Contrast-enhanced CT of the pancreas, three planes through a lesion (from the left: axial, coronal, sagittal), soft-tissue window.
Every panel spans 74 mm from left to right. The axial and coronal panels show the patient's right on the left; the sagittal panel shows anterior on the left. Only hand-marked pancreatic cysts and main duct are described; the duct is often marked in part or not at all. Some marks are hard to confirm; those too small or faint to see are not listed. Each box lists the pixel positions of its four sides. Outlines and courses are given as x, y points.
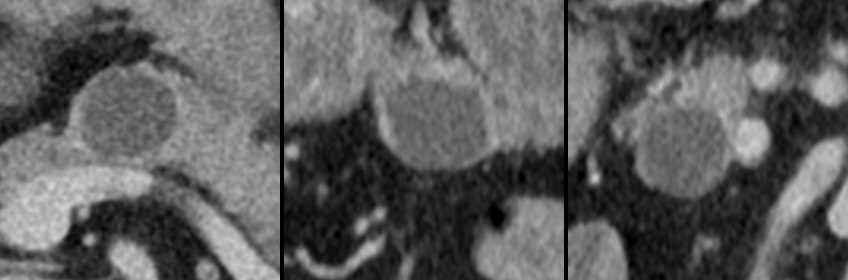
Findings: Pancreatic cystic lesion, seen in three planes. Dimensions on these planes: 27 (transverse) x 25 (AP) x 26 (craniocaudal) mm. It measures about 5 HU. The edge of the cyst on the axial panel runs through (131, 70) (140, 71) (160, 80) (173, 91) (176, 105) (176, 126) (168, 139) (156, 149) (142, 156) (124, 158) (115, 164) (109, 165) (99, 162) (83, 140) (80, 132) (82, 118) (80, 106) (88, 85) (103, 72) (116, 71) (125, 73). The edge of the cyst on the coronal panel runs through (411, 72) (416, 72) (426, 80) (442, 80) (455, 89) (473, 89) (477, 91) (484, 109) (485, 146) (482, 152) (464, 168) (459, 170) (435, 168) (421, 170) (405, 163) (393, 151) (394, 139) (384, 98) (385, 94) (392, 87) (401, 83). The edge of the cyst on the sagittal panel runs through (697, 104) (710, 110) (721, 120) (729, 143) (729, 149) (725, 156) (728, 164) (721, 178) (701, 195) (695, 198) (674, 196) (662, 191) (647, 175) (640, 158) (641, 130) (646, 122) (658, 118) (673, 105) (684, 108).
Summary: Pancreatic cystic lesion, up to 27 mm.